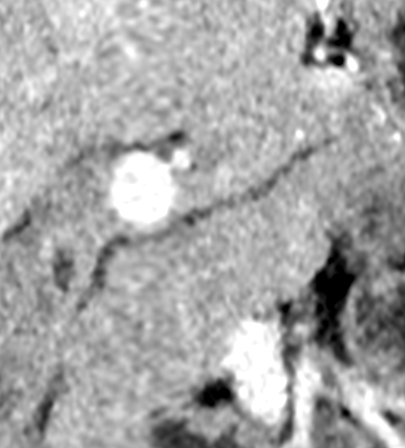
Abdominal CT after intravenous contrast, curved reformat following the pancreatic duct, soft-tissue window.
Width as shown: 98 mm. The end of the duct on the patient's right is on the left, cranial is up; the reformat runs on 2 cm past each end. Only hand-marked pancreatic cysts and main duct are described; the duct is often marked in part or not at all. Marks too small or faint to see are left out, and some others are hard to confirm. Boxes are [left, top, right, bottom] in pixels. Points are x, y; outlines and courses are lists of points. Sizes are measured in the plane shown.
- Main duct: A 75 mm stretch of the main pancreatic duct lies in the plane, about 3 mm wide.
- Position: Course of the main duct: 81,305 105,254 160,236 211,209 264,188 310,149.
- Impression: Main duct up to about 3 mm wide where seen.